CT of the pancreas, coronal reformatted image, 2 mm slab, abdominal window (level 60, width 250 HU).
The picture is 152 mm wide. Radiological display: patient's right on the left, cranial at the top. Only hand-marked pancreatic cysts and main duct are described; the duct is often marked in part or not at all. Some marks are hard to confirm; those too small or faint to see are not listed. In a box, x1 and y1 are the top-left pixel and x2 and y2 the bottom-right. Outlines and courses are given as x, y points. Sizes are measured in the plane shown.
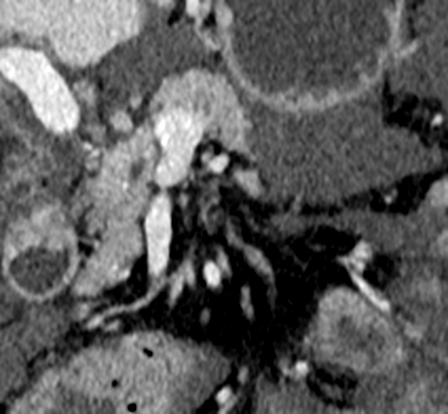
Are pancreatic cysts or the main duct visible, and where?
This plane does not pass through a cyst. The main pancreatic duct is cut across, about 4 mm in caliber. Position of the main duct: (136, 168).